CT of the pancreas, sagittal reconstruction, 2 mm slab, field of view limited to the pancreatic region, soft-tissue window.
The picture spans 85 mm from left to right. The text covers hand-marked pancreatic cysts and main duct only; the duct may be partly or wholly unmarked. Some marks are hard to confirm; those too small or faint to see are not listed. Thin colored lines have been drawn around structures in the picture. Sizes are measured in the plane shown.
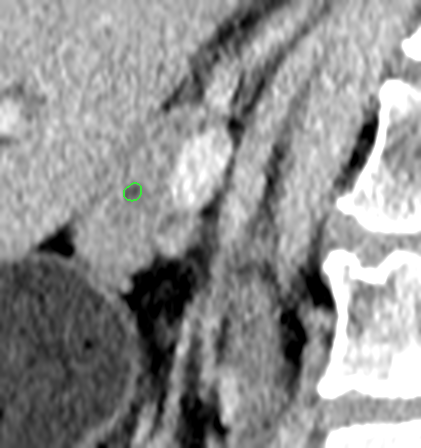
FINDINGS: The green outline marks the main pancreatic duct. No pancreatic cyst is seen on this plane. The main pancreatic duct is cut across, about 3 mm in caliber.
Summary: Main pancreatic duct up to about 3 mm in this view.